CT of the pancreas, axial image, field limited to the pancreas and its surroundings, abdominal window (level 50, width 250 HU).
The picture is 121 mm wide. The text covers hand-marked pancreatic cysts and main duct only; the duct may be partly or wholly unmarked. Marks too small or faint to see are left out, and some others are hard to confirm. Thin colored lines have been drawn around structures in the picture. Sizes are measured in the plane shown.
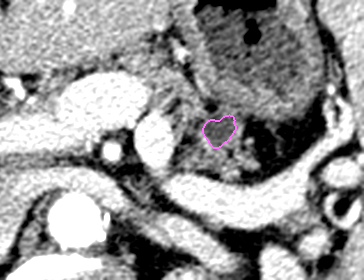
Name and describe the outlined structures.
The structure outlined in pink is a cystic lesion of the pancreas. Pancreatic cystic lesion, about 12 by 9 mm in this plane. It measures about 10 HU, against about 40 HU in the tissue around it.